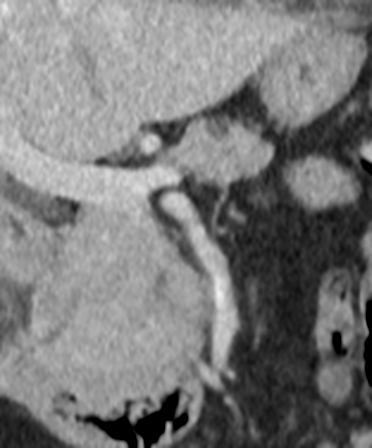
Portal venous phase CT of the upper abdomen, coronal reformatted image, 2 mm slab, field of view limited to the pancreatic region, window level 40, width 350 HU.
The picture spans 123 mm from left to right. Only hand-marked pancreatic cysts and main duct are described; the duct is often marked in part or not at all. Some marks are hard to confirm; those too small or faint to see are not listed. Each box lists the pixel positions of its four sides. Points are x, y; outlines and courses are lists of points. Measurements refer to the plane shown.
On this image: Pancreatic cyst, about 8 by 5 mm in this plane. Cyst at left=210, top=119, right=229, bottom=137.
Conclusion: Cyst in the pancreas.